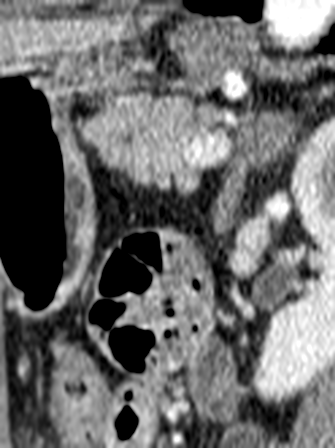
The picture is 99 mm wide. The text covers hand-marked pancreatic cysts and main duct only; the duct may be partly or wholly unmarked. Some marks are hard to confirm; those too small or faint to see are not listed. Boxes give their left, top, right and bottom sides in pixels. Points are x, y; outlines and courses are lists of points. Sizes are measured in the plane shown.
Abdominal CT after intravenous contrast, sagittal reconstruction, abdominal window (level 40, width 350 HU).
FINDINGS: A cyst is seen in the pancreas; it measures about 4 mm here. Cyst at (127, 138).
Impression: Pancreatic cyst.